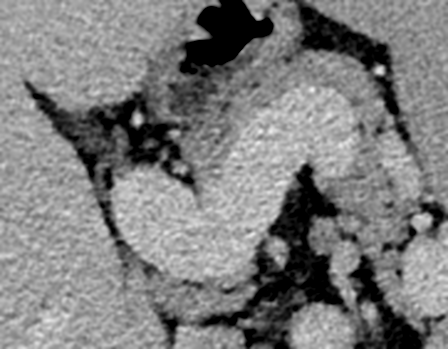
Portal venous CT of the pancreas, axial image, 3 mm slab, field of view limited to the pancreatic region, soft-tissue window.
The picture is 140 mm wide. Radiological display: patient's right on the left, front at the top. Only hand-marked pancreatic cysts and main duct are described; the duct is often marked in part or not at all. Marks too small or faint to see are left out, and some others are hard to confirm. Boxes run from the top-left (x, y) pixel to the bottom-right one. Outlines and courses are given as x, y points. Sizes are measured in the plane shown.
No pancreatic cyst is seen on this slice. The main pancreatic duct is cut across, about 3 mm wide. Position of the main duct: (223, 134).